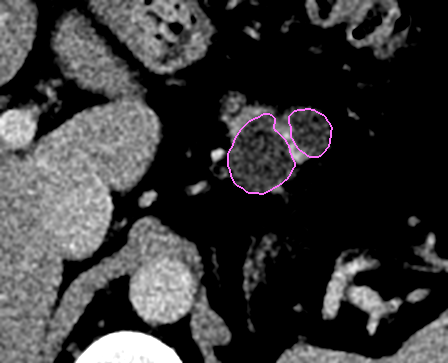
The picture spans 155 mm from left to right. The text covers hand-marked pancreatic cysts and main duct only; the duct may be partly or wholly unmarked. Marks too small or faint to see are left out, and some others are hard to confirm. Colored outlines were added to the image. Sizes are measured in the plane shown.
Abdominal CT, portal venous phase, axial slice, averaged over 3 mm, field limited to the pancreas and its surroundings, soft-tissue window.
FINDINGS: The structure outlined in pink is a cystic lesion of the pancreas. A single pancreatic lesion appears as two separate cystic areas that join on other planes. They are listed from left to right on the picture. The first is about 2.8 x 2.2 cm. The second is about 17 x 13 mm. The attenuation of the first is about 5 HU. The second measures about 5 HU.
IMPRESSION: Pancreatic cyst.